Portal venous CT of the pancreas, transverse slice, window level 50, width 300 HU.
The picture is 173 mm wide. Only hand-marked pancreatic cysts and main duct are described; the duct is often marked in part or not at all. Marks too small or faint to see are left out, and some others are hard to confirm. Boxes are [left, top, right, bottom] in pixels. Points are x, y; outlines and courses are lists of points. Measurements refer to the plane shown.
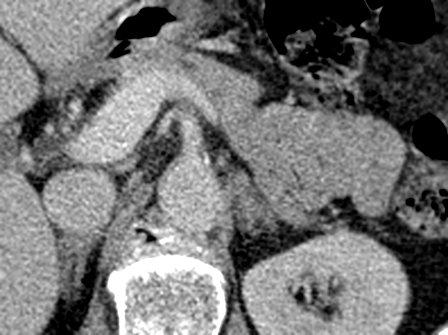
Findings: This slice does not pass through a cyst. The main duct crosses this plane, about 3 mm wide. Main duct at (190, 66).
Conclusion: Main duct up to about 3 mm wide where seen.